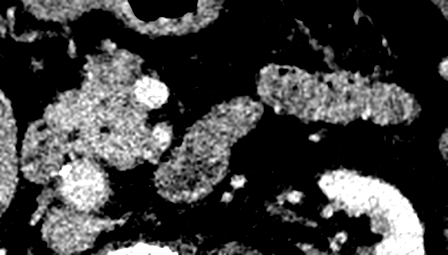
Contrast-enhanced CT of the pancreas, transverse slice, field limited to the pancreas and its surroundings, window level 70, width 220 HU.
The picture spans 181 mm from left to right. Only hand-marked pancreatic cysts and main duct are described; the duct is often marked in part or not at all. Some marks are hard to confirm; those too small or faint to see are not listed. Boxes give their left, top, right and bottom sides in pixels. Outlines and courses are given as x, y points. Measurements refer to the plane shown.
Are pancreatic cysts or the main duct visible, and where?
Pancreatic cyst, about 5 mm in this plane. The main duct crosses this plane, about 4 mm wide. Cyst: (126, 101). Main duct: (103, 129).